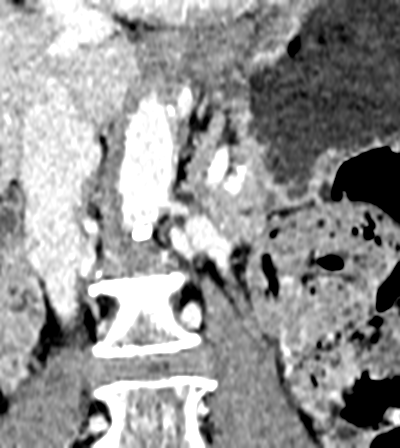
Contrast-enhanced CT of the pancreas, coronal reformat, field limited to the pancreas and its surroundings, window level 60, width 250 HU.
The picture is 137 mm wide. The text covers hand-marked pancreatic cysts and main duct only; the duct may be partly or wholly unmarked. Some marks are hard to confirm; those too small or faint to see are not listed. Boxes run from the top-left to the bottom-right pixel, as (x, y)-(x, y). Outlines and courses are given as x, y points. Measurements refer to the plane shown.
- Cysts: No pancreatic cyst is seen on this plane.
- Main duct: The main pancreatic duct is cut across, about 2 mm in caliber.
- Position: Position of the main duct: (247, 212).
- Impression: Main duct up to about 2 mm wide where seen.